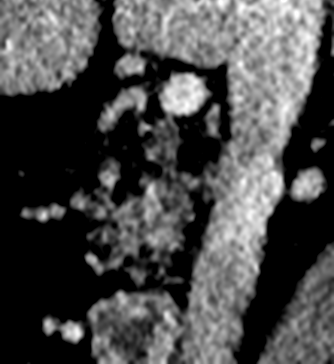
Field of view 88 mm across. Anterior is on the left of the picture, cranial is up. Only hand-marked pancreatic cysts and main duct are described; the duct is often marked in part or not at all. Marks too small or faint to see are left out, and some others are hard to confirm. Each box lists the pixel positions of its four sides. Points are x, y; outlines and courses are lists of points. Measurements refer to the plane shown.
CT of the pancreas, sagittal reformatted image, soft-tissue window.
{"cysts": "This plane shows a cystic lesion in the pancreas, about 10 by 7 mm.", "position": "Outline of the cyst: (128, 164) (137, 172) (140, 193) (138, 195) (128, 193) (116, 200) (115, 184).", "impression": "10 mm cystic lesion in the pancreas."}